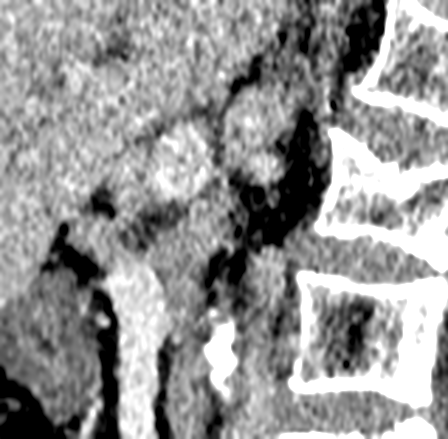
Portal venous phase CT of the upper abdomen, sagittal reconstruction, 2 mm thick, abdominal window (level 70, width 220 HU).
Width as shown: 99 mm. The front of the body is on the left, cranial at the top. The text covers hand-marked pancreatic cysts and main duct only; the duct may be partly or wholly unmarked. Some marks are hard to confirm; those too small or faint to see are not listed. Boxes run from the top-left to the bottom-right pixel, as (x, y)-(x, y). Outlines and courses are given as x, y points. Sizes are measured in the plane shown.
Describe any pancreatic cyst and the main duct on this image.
This plane shows a cystic lesion in the pancreas, about 15 by 7 mm. It measures about 5 HU, against about 95 HU in the tissue around it. Cyst at (124, 202)-(185, 238).